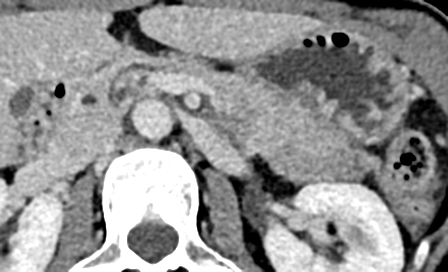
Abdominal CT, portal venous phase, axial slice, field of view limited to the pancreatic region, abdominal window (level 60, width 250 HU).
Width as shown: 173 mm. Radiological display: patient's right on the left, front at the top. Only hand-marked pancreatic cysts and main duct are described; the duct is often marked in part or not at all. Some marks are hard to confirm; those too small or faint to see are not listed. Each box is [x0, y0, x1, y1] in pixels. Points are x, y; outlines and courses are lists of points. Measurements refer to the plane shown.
FINDINGS: One pancreatic cyst appears as two separate parts on this slice. From left to right on the picture: The first measures about 5 mm. The second measures about 4 mm. The main duct is cut in two separate segments on this slice, about 3 mm in caliber. First part at [117, 88, 126, 99]. Second part: (143, 80). The first duct segment runs through 110,96 113,83. Course of the second duct segment: 122,71 146,67 161,68.
Summary: Pancreatic cyst. Main pancreatic duct up to about 3 mm in this view.